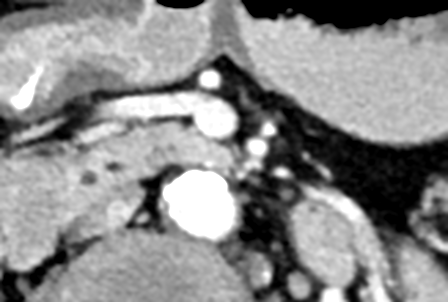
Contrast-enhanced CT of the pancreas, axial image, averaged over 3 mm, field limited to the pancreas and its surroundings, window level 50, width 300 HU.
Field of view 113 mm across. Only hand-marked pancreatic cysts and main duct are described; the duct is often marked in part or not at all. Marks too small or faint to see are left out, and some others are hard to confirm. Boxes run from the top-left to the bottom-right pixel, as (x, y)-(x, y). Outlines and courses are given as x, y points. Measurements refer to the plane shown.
The main pancreatic duct is cut across, about 4 mm in caliber. Main duct: (113, 166).